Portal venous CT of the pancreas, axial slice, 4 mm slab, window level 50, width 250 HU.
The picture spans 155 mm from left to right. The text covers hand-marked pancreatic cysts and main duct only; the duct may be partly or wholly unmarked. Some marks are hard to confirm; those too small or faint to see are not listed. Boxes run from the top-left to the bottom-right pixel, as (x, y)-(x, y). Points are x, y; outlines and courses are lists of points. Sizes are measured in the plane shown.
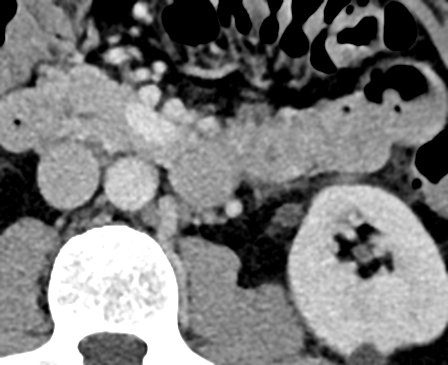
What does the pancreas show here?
This slice does not pass through a cyst. The main duct crosses this plane, about 3 mm wide. Main duct: (83, 115).